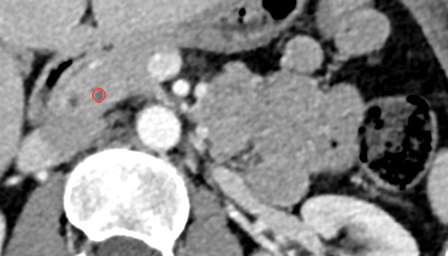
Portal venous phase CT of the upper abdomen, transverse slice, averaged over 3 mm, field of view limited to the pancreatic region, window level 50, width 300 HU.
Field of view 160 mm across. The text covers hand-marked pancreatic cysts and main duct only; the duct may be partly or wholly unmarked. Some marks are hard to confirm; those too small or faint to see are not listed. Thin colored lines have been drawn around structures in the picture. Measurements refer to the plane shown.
Findings: The structure outlined in red is the main pancreatic duct. The main pancreatic duct is cut across, about 3 mm in diameter.
IMPRESSION: Main duct up to about 3 mm wide where seen.